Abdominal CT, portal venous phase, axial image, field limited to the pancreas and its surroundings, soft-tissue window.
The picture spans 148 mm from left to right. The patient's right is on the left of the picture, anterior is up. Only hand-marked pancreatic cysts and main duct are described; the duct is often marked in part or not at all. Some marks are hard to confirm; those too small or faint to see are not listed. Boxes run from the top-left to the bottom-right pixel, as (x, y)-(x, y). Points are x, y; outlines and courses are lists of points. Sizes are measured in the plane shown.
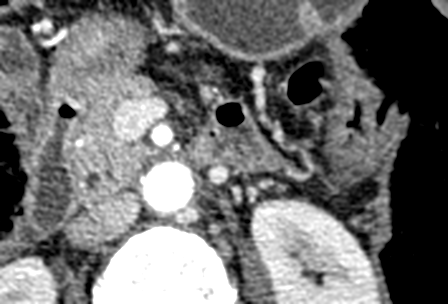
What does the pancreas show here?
This slice does not pass through a cyst. The main pancreatic duct is cut across, about 3 mm in caliber. Main duct: (109, 174).